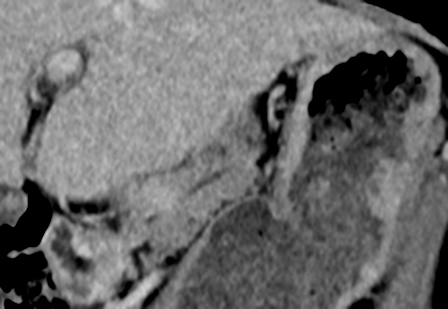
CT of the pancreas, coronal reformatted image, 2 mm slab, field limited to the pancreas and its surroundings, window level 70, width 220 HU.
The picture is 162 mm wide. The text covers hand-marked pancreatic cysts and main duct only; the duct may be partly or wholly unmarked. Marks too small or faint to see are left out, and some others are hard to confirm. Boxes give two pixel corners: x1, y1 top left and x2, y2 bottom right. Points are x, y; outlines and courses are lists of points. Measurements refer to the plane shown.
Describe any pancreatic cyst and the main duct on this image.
No pancreatic cyst is seen on this plane. The main pancreatic duct meets this plane in two places, about 2 mm in caliber. First duct segment: (150, 219). Course of the second duct segment: 195,189 216,175.